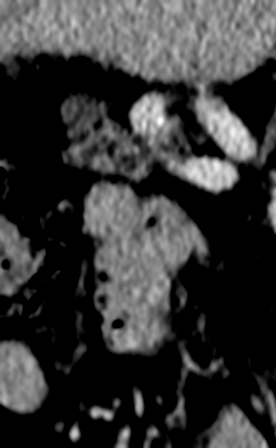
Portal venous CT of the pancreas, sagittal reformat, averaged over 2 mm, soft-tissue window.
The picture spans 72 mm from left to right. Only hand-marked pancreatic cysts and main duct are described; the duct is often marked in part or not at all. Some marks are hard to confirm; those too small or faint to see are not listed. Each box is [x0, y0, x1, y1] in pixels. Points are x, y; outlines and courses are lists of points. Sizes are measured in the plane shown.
This plane shows a cystic lesion in the pancreas, about 7 x 6 mm. Position of the cyst: [66, 99, 90, 121].